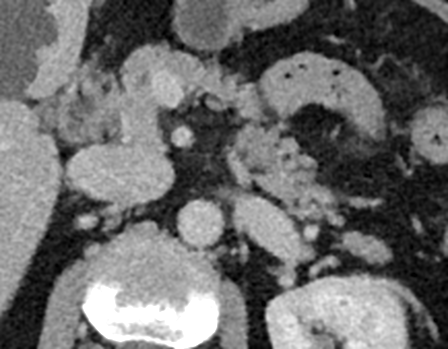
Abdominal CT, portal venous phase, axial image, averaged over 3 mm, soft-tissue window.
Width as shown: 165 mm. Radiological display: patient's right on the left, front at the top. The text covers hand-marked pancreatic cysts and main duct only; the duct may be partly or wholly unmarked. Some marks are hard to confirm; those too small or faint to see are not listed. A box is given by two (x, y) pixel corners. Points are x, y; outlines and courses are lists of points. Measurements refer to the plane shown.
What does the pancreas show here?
The main duct crosses this plane, about 3 mm in caliber. Main duct at (144, 76).